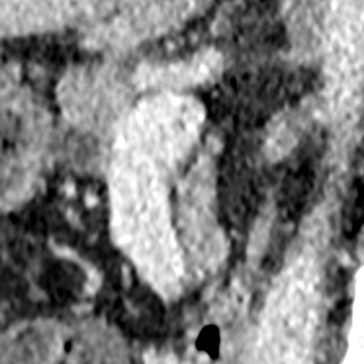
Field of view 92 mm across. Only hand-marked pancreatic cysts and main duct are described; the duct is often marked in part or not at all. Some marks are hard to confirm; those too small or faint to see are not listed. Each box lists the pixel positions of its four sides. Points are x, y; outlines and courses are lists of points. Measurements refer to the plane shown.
Portal venous CT of the pancreas, sagittal reformatted image, averaged over 2 mm, field limited to the pancreas and its surroundings, abdominal window (level 40, width 350 HU).
On this image: A cyst is seen in the pancreas; it measures about 1.2 x 1.1 cm here. Its attenuation is about 5 HU. The edge of the cyst runs through (69, 126) (82, 128) (93, 134) (97, 139) (96, 155) (86, 166) (66, 166) (54, 154) (54, 143) (65, 134).
IMPRESSION: Pancreatic cyst.